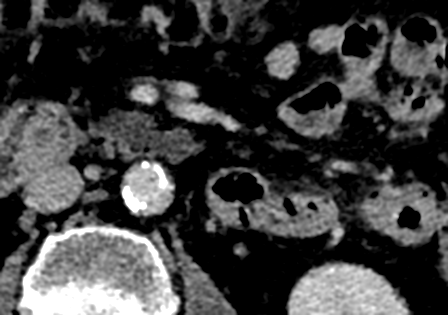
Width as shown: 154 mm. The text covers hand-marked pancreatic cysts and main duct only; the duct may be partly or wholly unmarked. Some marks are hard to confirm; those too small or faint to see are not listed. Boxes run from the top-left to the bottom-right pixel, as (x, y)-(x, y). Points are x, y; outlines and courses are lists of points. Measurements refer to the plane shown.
Portal venous CT of the pancreas, axial slice, field limited to the pancreas and its surroundings, soft-tissue window.
One pancreatic cyst appears as two separate parts on this slice. From left to right on the picture: The first is about 1.6 x 1.0 cm. The second measures about 14 x 10 mm. The first measures about 5 HU. The attenuation of the second is about 5 HU. The edge of the first part runs through (135, 112) (146, 112) (149, 114) (153, 119) (155, 129) (144, 140) (136, 142) (121, 142) (110, 131) (110, 125) (113, 118) (117, 114) (130, 114). Outline of the second part: (173, 133) (188, 134) (193, 139) (194, 147) (185, 157) (176, 160) (168, 160) (160, 154) (156, 144) (166, 135).